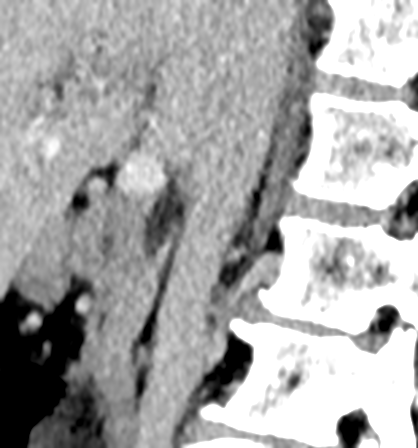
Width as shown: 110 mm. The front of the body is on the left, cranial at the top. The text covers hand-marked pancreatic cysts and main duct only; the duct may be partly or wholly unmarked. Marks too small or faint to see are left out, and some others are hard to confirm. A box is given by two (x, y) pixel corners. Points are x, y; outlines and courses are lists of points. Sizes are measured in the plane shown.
Portal venous CT of the pancreas, sagittal reformat, averaged over 2 mm, field of view limited to the pancreatic region, soft-tissue window.
Description: This plane shows a cystic lesion in the pancreas, about 5 mm. The main duct crosses this plane, about 3 mm wide. Cyst: (103, 318). Main duct at (108, 238).
Summary: Cystic lesion in the pancreas. Main duct up to about 3 mm wide where seen.